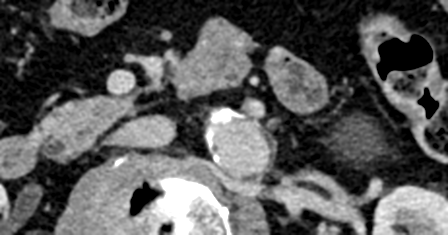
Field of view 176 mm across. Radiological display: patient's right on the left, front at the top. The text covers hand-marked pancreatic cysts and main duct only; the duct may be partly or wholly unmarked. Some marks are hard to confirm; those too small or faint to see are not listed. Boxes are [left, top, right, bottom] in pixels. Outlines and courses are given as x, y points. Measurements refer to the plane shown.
Portal venous CT of the pancreas, transverse slice, field limited to the pancreas and its surroundings, soft-tissue window.
This slice does not pass through a cyst. The main duct crosses this plane, about 3 mm wide. Position of the main duct: (82, 132).